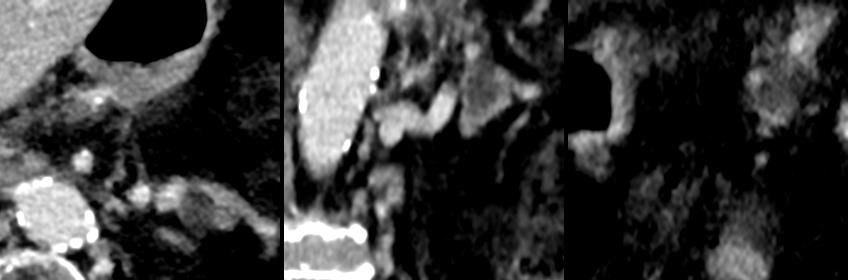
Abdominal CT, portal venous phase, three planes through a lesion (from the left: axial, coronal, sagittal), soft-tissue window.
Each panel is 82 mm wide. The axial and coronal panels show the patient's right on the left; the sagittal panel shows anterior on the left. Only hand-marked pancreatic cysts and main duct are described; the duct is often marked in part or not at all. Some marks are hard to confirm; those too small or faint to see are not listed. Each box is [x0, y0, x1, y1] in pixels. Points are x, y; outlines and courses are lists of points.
The three planes cross in a pancreatic cystic lesion. On these planes it measures about 11 mm transverse, 15 mm anteroposterior and 18 mm craniocaudal. Volume: about 1.3 mL. Its attenuation is about 5 HU. The edge of the cyst on the axial panel runs through 190,188 202,190 214,203 214,227 202,237 197,237 192,234 183,224 179,214 182,196. Outline of the cyst on the coronal panel: 482,54 485,54 494,66 498,83 498,94 486,110 472,111 462,89 470,69. The edge of the cyst on the sagittal panel runs through 776,54 781,56 782,66 788,72 795,71 803,77 805,87 801,104 798,108 794,110 780,109 771,113 759,105 759,99 755,93 755,89 760,81 763,66.